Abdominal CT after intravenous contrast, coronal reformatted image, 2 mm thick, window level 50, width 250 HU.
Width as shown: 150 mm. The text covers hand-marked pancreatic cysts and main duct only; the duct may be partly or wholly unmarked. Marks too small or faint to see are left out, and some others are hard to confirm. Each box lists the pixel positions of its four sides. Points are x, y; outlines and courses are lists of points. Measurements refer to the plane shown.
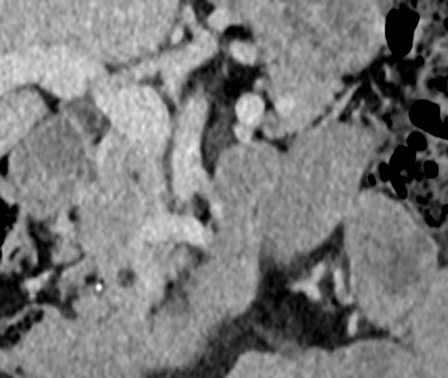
FINDINGS: Pancreatic cyst, about 8 by 6 mm in this plane. It comes within 1 mm of the main duct here. The main pancreatic duct meets this plane in two places, about 3 mm in caliber. Outline of the cyst: (126, 265) (129, 265) (132, 269) (133, 280) (128, 287) (124, 288) (117, 275) (119, 269). First duct segment: (134, 176). The second duct segment runs through (133, 283) (135, 275).
IMPRESSION: Pancreatic cyst, up to 8 mm. Main duct up to about 3 mm wide where seen.